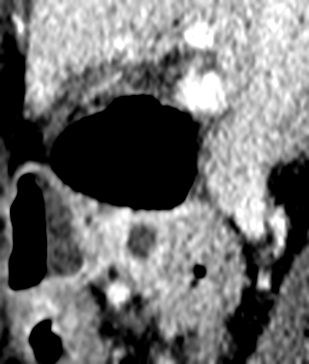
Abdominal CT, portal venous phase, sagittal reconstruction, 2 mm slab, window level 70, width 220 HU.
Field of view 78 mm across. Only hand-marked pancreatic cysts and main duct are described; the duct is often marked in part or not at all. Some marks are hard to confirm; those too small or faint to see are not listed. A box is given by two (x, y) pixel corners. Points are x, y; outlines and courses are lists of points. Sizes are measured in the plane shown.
Findings: Pancreatic cyst, about 11 x 8 mm in this plane. It measures about 30 HU. Cyst: (125, 222)-(156, 262).
Conclusion: Cyst in the pancreas.